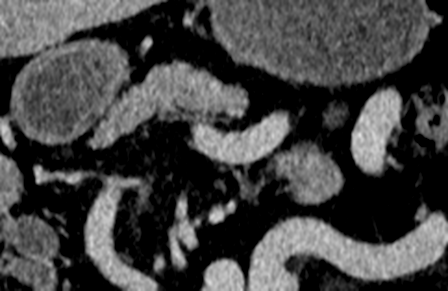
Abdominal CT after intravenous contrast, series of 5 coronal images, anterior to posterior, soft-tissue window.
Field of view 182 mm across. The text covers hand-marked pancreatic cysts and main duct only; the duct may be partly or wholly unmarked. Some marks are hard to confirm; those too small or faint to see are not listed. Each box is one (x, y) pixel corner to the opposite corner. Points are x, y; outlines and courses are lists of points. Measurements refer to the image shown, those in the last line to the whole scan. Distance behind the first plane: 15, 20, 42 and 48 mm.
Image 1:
There is a pancreatic cyst, measuring about 11 by 9 mm on this plane. The main duct crosses this plane, about 2 mm wide. Cyst: (323, 103) to (346, 125). Main duct at (182, 90).
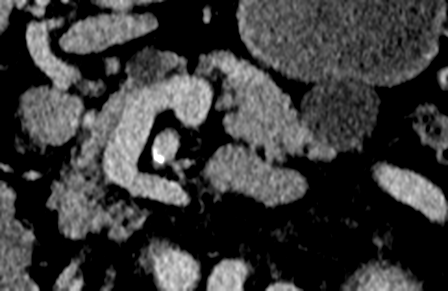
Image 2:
There are two pancreatic cysts in view. From left to right on the picture: The first is about 18 by 15 mm. The second is about 3.3 x 2.8 cm. The attenuation of the first is about 10 HU. The second measures about 5 HU. First cyst: (129, 46) to (164, 84). Second cyst at (300, 78) to (379, 148).
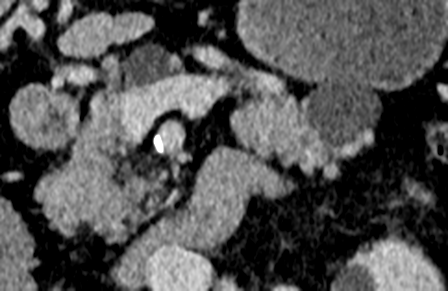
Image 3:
There are two pancreatic cysts in view. They are listed from left to right on the picture. The first is about 20 x 17 mm. The second measures about 31 x 28 mm. The attenuation of the second is about 10 HU. First cyst: (125, 42) to (170, 85). Position of the second cyst: (306, 77) to (380, 147).
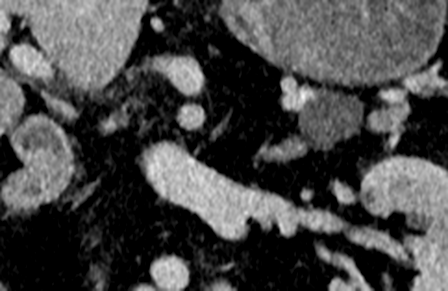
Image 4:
Pancreatic cyst, about 27 x 22 mm in this plane. Cyst at (298, 94) to (362, 151).
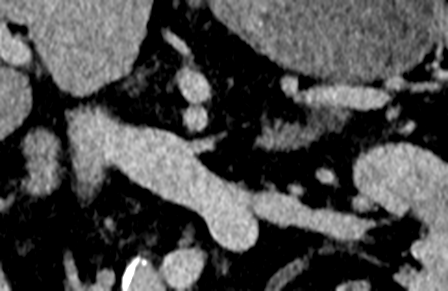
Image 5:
This plane shows a cyst in the pancreas, about 18 x 9 mm. Cyst: (307, 110) to (349, 131).
Conclusion: Two pancreatic cysts; the largest measures up to 54 mm.